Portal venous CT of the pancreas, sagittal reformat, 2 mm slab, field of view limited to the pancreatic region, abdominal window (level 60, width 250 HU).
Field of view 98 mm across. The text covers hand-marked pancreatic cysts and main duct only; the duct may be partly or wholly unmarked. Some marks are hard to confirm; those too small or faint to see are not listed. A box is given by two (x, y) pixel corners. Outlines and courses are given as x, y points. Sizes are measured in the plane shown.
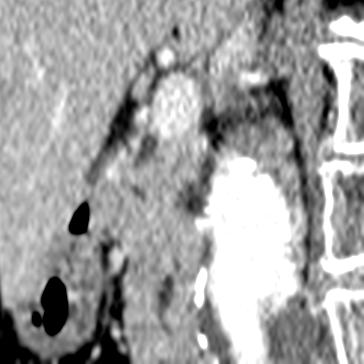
- Cysts: There are two pancreatic cysts in view. From left to right on the picture: The first measures about 6 x 4 mm. The second is about 9 by 6 mm.
- Position: First cyst at (140, 135)-(157, 156). The edge of the second cyst runs through (190, 186) (197, 192) (199, 202) (198, 210) (193, 217) (187, 216) (178, 205) (178, 193).
- Impression: Two cystic lesions of the pancreas on this image.